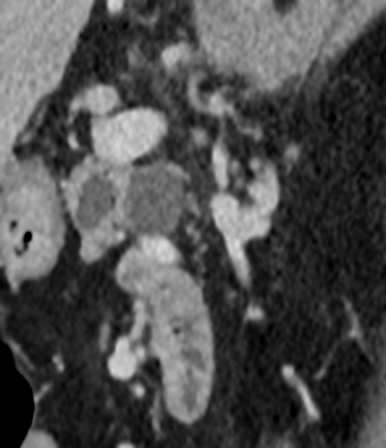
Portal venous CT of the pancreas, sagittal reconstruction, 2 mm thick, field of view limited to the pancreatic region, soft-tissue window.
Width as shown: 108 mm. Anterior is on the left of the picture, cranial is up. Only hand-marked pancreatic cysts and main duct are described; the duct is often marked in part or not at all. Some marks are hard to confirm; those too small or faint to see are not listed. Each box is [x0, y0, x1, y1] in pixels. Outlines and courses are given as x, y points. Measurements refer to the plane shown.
There are two pancreatic cystic lesions in view. From left to right on the picture: The first measures about 17 x 11 mm. The second measures about 21 by 19 mm. The first and second are under 3 mm apart and together measure about 32 x 21 mm. The attenuation of the first is about 5 HU. The second measures about 10 HU. The edge of the first cyst runs through 102,173 106,173 113,181 117,191 115,205 93,229 87,230 74,216 79,203 78,194 83,183 91,176. Outline of the second cyst: 146,165 162,166 176,176 183,184 183,197 181,205 176,212 178,218 173,228 168,232 141,235 124,227 126,213 125,199 129,182 131,177.